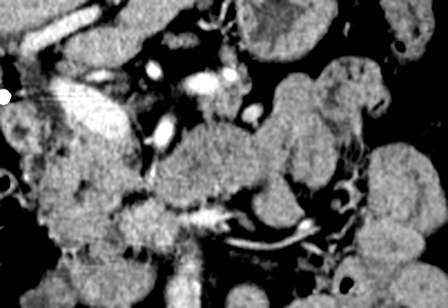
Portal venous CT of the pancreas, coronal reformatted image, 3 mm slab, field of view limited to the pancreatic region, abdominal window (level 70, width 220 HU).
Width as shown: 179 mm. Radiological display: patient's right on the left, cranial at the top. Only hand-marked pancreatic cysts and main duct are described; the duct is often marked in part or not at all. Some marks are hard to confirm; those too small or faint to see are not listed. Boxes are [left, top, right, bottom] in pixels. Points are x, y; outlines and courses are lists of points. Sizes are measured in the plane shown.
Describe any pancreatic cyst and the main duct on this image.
This plane shows a cystic lesion in the pancreas, about 8 by 7 mm. The main duct is cut in two separate segments on this plane, about 3 mm in caliber. Cyst at [105, 225, 122, 243]. First duct segment at (82, 140). Second duct segment: (231, 98).